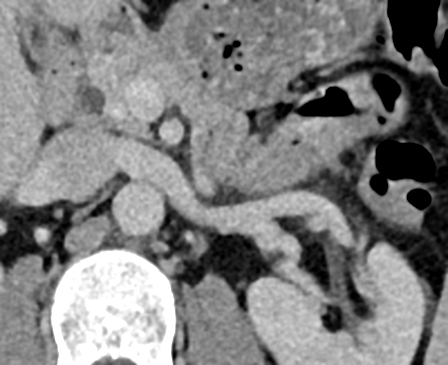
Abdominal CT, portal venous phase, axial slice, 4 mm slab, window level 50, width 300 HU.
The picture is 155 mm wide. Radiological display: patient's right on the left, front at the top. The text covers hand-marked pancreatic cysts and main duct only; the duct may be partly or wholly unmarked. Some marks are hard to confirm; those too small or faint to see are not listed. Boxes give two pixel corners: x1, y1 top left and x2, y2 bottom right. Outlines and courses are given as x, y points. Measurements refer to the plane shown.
This slice does not pass through a cyst. The main pancreatic duct is cut across, about 3 mm in caliber. Main duct at (128, 73).